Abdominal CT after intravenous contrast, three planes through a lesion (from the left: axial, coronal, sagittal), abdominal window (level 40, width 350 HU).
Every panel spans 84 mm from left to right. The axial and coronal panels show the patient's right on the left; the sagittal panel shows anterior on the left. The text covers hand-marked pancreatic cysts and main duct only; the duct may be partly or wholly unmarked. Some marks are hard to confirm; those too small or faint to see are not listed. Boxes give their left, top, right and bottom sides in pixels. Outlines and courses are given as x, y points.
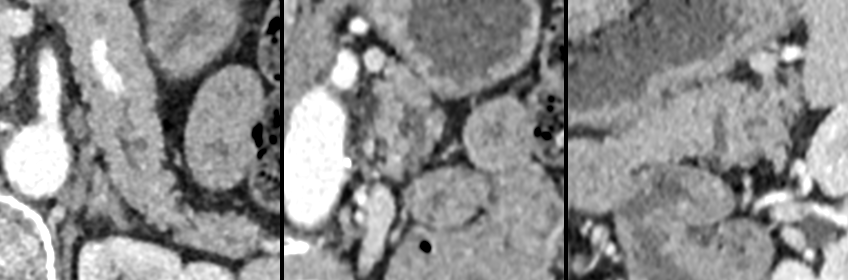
Findings: Pancreatic cystic lesion, seen in three planes. Dimensions on these planes: 7 (transverse) x 4 (AP) x 4 (craniocaudal) mm. The main pancreatic duct is visible on the axial, coronal and sagittal panels, about 3 mm in caliber. The lesion comes within 1 mm of the main duct. Position of the cyst on the axial panel: (140, 143). Position of the cyst on the coronal panel: left=401, top=122, right=424, bottom=135. Position of the cyst on the sagittal panel: (718, 128).
IMPRESSION: 7 mm cystic lesion in the pancreas.